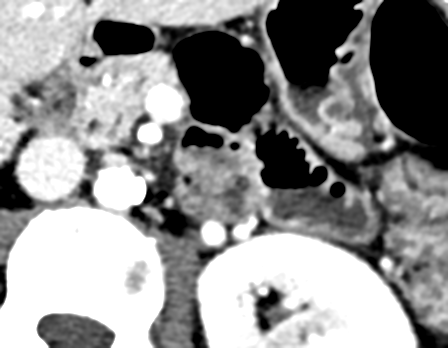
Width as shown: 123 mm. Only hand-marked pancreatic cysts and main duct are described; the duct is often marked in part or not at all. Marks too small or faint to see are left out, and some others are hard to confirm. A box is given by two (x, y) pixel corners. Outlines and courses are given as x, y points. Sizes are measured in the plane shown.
Abdominal CT, portal venous phase, axial image, 3 mm slab, abdominal window (level 60, width 250 HU).
On this image: This slice does not pass through a cyst. The main duct is cut in two separate segments on this slice, about 2 mm wide. First duct segment at (117, 121). Position of the second duct segment: (140, 81).
Summary: Main pancreatic duct up to about 2 mm in this view.